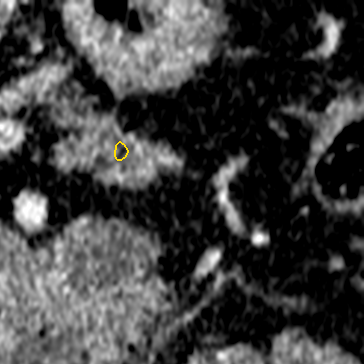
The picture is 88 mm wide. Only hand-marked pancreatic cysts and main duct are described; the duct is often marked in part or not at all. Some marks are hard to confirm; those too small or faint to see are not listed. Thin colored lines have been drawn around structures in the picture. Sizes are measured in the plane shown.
CT of the pancreas, coronal reconstruction, abdominal window (level 50, width 300 HU).
FINDINGS: The structure outlined in yellow is a cystic lesion of the pancreas. There is a pancreatic cystic lesion, measuring about 4 mm on this plane.
Impression: Pancreatic cystic lesion.